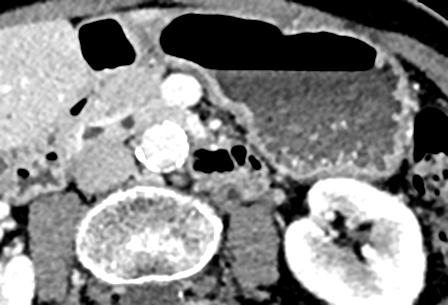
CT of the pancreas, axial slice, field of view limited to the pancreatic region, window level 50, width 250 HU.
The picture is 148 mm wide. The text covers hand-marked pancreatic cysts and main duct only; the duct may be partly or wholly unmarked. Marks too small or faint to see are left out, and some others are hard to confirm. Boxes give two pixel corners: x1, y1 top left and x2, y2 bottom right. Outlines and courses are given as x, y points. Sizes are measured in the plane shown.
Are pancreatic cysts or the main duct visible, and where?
No pancreatic cyst is seen on this slice. The main duct crosses this plane, about 4 mm in caliber. Main duct at (128, 122).